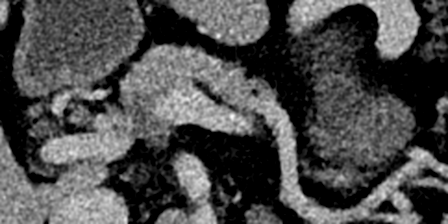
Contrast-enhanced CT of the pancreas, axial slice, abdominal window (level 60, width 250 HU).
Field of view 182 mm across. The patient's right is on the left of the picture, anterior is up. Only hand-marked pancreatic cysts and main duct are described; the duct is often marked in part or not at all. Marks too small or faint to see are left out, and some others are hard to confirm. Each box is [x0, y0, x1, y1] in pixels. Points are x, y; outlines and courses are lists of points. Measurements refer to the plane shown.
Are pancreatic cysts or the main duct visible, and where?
Three cystic areas are seen in the pancreas on this slice. They are listed from left to right, the upper first where one lies above another. The first measures about 24 x 12 mm. The second measures about 2.2 x 2.0 cm. The third is about 15 by 8 mm. The second and third belong to a single lesion that the plane cuts more than once. The attenuation of the first is about 25 HU. The edge of the first area runs through 137,96 140,97 139,102 152,112 157,118 158,129 163,130 167,137 167,144 165,147 163,148 149,147 141,137 137,136 133,132 131,109. The edge of the second area runs through 330,78 336,79 340,83 349,87 354,92 361,95 364,100 364,104 360,114 356,117 349,119 344,125 340,126 334,132 330,132 323,126 318,117 315,102 317,96 316,89 317,85 321,81. The edge of the third area runs through 334,139 341,141 345,146 348,146 354,150 359,151 361,154 360,159 354,160 352,158 342,157 330,162 326,161 332,147 331,143.